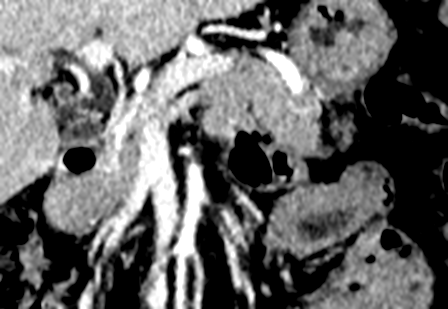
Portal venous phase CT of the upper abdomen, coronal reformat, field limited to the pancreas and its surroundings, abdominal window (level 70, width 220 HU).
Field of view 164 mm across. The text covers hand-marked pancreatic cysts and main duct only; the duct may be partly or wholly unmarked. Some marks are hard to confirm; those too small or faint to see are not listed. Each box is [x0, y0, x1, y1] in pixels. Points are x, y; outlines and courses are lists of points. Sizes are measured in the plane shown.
On this image: This plane does not pass through a cyst. The main pancreatic duct is cut across, about 3 mm in caliber. Main duct at (130, 138).
Summary: Main duct up to about 3 mm wide where seen.